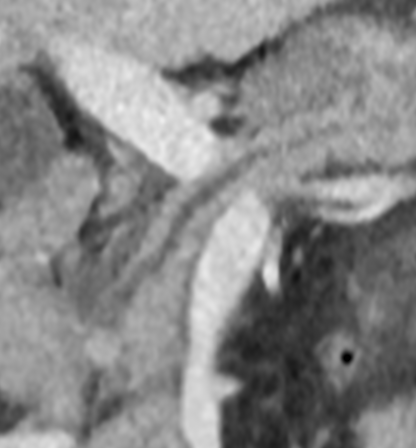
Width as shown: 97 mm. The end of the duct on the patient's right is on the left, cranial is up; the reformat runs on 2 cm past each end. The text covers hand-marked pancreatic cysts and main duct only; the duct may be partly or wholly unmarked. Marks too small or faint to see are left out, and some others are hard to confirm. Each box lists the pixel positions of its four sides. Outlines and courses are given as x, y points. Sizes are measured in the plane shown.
Contrast-enhanced CT of the pancreas, curved planar reformat along the main pancreatic duct, soft-tissue window.
Description: The main pancreatic duct can be followed for about 70 mm in one stretch, and one shorter segment is also cut; it is 2 to 4 mm in diameter. The first duct segment runs through (83, 302) (137, 279) (173, 241) (208, 190) (250, 156) (308, 138). Position of the second duct segment: (323, 134).
Conclusion: Main pancreatic duct up to about 4 mm in this view.